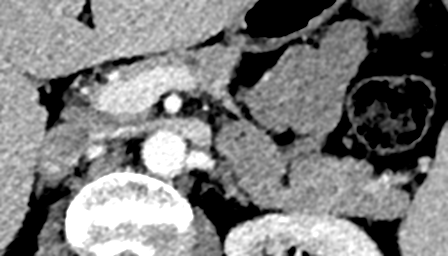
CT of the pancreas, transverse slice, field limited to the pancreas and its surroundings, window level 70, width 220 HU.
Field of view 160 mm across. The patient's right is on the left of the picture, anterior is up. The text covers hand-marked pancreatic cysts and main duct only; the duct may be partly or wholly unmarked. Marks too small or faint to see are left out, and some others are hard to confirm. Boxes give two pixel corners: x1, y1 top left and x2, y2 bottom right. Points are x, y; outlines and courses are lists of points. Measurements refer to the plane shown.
{"main duct": "The main pancreatic duct is cut across, about 2 mm wide.", "position": "Main duct: (189, 62).", "impression": "Main duct up to about 2 mm wide where seen."}